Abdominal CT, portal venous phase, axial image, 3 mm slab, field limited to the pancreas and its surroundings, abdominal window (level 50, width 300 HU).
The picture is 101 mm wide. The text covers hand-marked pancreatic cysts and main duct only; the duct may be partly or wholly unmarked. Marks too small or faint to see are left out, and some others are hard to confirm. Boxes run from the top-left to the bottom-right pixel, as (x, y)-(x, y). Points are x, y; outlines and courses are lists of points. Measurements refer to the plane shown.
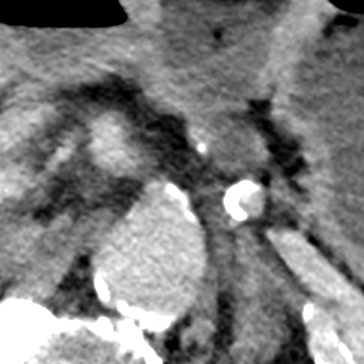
There is a pancreatic cyst, measuring about 1.4 x 1.2 cm on this slice. The edge of the cyst runs through (228, 126) (239, 127) (248, 132) (250, 142) (256, 153) (256, 162) (254, 165) (247, 166) (234, 162) (214, 161) (210, 158) (211, 142) (219, 130).